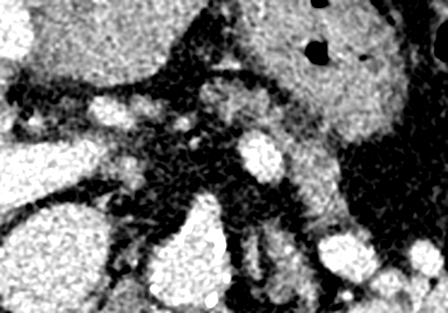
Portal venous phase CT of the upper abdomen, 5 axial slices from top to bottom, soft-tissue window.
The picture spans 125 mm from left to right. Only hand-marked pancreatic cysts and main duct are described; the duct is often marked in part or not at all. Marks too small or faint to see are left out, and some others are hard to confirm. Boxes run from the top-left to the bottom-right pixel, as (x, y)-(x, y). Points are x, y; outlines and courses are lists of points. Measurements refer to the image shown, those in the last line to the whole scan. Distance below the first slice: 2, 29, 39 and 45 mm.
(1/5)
This slice shows a cystic lesion in the pancreas, about 12 by 10 mm. Its attenuation is about 10 HU; the surrounding tissue measures about 80 HU. Position of the cyst: (281, 102)-(320, 141).
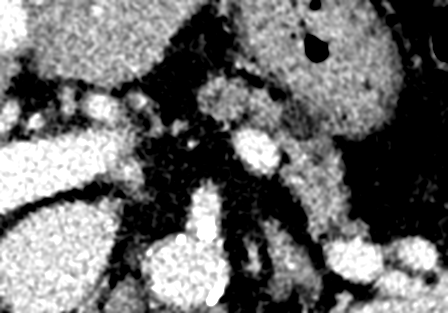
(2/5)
This slice shows two cystic lesions in the pancreas. From left to right on the picture: The first is about 11 x 8 mm. The second is about 4 mm. Position of the first cyst: (281, 104)-(316, 140). Second cyst: (316, 159).
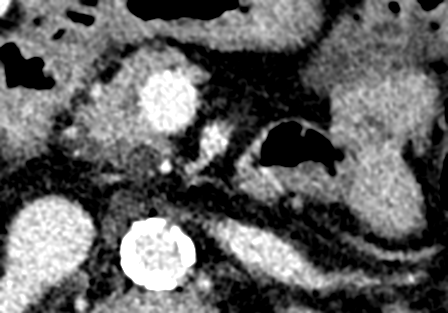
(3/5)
The main duct crosses this plane, about 3 mm in caliber. Main duct: (132, 98).
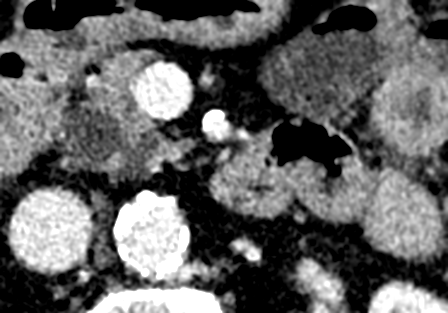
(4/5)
This slice shows a cystic lesion in the pancreas, about 26 by 18 mm. Cyst at (68, 109)-(158, 182).
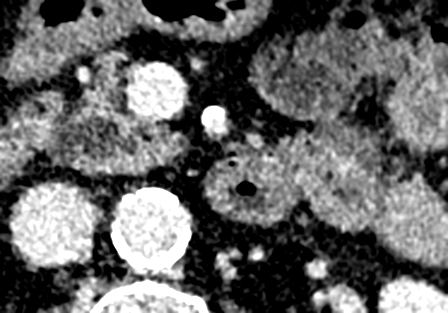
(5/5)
A cystic lesion is seen in the pancreas; it measures about 2.2 x 1.3 cm here. It measures about 20 HU. Cyst at (60, 113)-(136, 160).
Conclusion: The largest cystic lesion measures up to 37 mm.